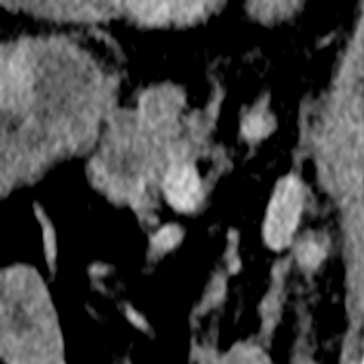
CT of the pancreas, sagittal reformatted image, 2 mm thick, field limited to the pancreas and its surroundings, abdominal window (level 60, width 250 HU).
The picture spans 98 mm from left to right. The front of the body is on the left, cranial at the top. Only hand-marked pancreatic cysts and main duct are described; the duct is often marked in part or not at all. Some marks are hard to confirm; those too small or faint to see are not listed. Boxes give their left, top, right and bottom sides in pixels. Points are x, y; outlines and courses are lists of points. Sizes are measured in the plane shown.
This plane shows a cystic lesion in the pancreas, about 9 by 8 mm. Cyst at left=106, top=148, right=136, bottom=177.